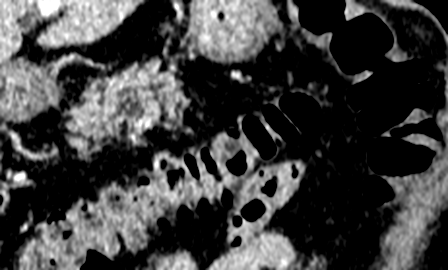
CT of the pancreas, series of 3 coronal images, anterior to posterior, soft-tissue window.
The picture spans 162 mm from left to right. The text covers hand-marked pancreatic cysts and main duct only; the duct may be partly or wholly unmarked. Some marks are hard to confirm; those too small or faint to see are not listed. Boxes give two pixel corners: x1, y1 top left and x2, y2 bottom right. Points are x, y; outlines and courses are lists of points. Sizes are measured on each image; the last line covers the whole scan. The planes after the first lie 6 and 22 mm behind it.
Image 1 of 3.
There is a pancreatic cyst, measuring about 12 by 9 mm on this plane. It lies less than 1 mm from the main pancreatic duct on this image. The main duct is cut in three separate segments on this plane, about 2 mm in caliber. Position of the cyst: x1=116 y1=91 x2=144 y2=115. Position of the first duct segment: (119, 96). Second duct segment at (129, 88). Third duct segment at (153, 88).
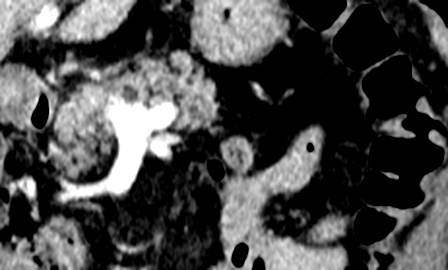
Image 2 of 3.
There is a pancreatic cyst, measuring about 6 mm on this plane. The main duct is cut in two separate segments on this plane, 1 to 3 mm in diameter. Cyst: x1=122 y1=86 x2=137 y2=102. First duct segment: (94, 115). Position of the second duct segment: (201, 98).
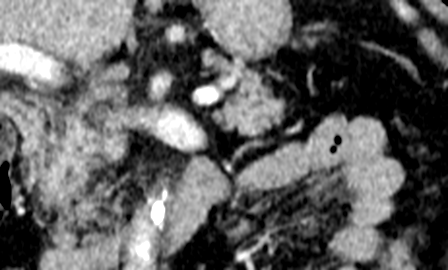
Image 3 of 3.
No pancreatic cyst is seen on this plane. The main pancreatic duct is cut across, about 2 mm wide. Position of the main duct: (260, 102).
IMPRESSION: Pancreatic cyst, up to 15 mm. The main duct measures up to about 3 mm.